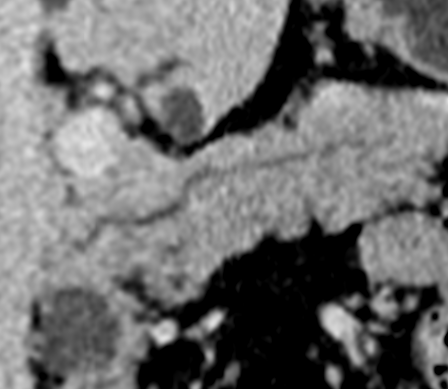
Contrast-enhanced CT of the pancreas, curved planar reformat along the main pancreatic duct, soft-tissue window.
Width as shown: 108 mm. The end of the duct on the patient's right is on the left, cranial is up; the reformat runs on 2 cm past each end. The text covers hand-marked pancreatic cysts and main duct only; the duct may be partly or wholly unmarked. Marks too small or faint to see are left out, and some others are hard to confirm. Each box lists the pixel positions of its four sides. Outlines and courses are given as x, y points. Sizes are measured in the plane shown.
- Cysts: This reformat shows a cyst in the pancreas, about 23 by 22 mm. On the reformat it is in the left third, caudal to the duct.
- Measurements: Its attenuation is about 10 HU. The distance from it to the main pancreatic duct is about 9 mm.
- Main duct: The main pancreatic duct can be followed for about 70 mm in one stretch, and one shorter segment is also cut; it is about 3 mm wide.
- Position: Cyst: left=32, top=285, right=122, bottom=373. The first duct segment runs through (81, 245) (134, 221) (184, 194) (227, 172) (282, 161) (336, 145). The second duct segment runs through (356, 144) (366, 147).
- Impression: Cyst in the pancreas. Main pancreatic duct up to about 3 mm in this view.